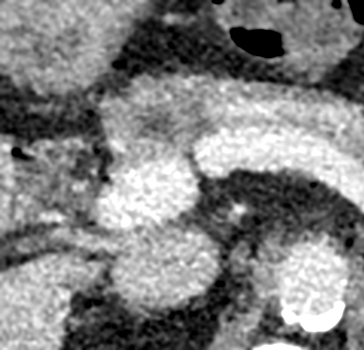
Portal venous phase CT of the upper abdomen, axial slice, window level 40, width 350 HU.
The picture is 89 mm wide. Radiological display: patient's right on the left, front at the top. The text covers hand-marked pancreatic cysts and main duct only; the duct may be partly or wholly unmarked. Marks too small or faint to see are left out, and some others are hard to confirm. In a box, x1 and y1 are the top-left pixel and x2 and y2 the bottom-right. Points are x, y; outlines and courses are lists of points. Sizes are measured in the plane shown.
Pancreatic cyst, about 9 by 7 mm in this plane. The edge of the cyst runs through 148,110 163,112 168,115 171,123 167,133 154,137 141,134 137,119 139,115.